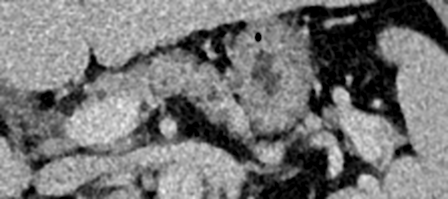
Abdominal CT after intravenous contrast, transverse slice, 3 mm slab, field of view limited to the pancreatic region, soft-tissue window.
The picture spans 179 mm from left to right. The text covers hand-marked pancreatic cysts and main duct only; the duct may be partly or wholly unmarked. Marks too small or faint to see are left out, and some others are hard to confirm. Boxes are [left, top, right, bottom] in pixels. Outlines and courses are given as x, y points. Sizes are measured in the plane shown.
{"cysts": "A cyst is seen in the pancreas; it measures about 4 mm here.", "position": "Cyst at (211, 96).", "impression": "Pancreatic cyst."}